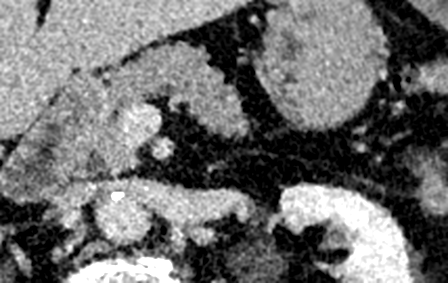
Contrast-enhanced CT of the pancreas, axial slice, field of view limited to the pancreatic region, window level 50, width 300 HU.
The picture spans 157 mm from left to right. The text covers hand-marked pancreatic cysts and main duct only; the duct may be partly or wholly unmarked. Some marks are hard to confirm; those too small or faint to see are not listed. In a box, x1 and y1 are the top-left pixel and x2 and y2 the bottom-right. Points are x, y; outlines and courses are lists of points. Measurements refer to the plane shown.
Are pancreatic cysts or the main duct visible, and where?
There is a pancreatic cyst, measuring about 5 mm on this slice. A 10 mm stretch of the main pancreatic duct lies in the plane, about 3 mm in caliber. Cyst at (222, 95). Course of the main duct: 112,121 120,105.